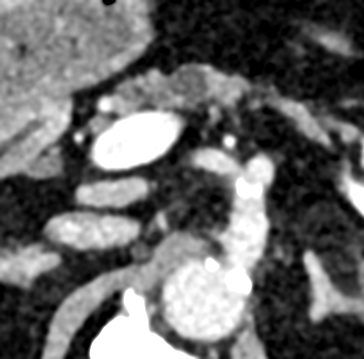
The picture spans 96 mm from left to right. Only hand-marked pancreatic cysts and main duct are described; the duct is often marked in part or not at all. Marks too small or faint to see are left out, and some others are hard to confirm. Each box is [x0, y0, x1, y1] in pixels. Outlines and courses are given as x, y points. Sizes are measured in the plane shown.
CT of the pancreas, axial slice, window level 40, width 350 HU.
FINDINGS: There is a pancreatic cyst, measuring about 10 by 9 mm on this slice. Its attenuation is about 15 HU. Cyst: [171, 66, 206, 99].
Conclusion: Cyst in the pancreas.